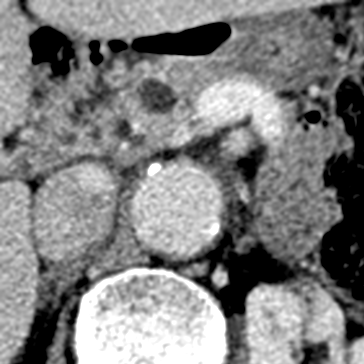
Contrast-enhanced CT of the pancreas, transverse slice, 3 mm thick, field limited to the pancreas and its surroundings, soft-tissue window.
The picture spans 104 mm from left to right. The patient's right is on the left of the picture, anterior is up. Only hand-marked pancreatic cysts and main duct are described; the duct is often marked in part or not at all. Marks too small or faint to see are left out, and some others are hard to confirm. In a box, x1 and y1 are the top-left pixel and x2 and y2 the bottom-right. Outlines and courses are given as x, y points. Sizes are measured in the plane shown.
FINDINGS: Pancreatic cyst, about 1.2 x 1.0 cm in this plane. Its attenuation is about 15 HU; the surrounding tissue measures about 95 HU. Cyst: x1=139 y1=79 x2=175 y2=113.
IMPRESSION: Pancreatic cyst.